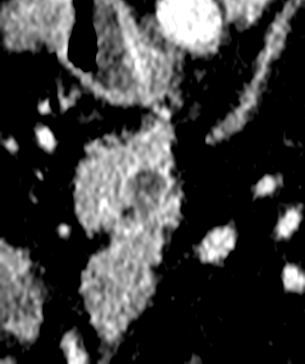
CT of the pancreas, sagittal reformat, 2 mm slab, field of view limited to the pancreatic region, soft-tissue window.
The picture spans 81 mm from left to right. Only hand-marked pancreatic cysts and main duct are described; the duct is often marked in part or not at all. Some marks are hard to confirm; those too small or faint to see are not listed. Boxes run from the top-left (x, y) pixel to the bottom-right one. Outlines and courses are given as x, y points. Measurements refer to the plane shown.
{"cysts": "A cyst is seen in the pancreas; it measures about 12 x 7 mm here.", "measurements": "It measures about 20 HU.", "position": "Cyst at (129, 176) to (159, 217).", "impression": "12 mm cyst in the pancreas."}